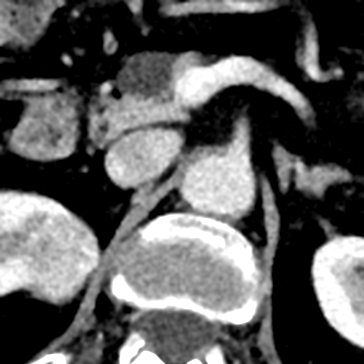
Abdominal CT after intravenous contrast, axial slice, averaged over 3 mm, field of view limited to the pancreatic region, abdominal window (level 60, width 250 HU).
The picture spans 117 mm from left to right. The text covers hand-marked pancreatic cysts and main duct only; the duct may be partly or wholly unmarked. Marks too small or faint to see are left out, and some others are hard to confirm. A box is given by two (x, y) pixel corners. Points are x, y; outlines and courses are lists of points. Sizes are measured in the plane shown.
On this image: This slice shows a cystic lesion in the pancreas, about 2.1 x 1.6 cm. It measures about 10 HU. Cyst: (114, 51)-(172, 97).
IMPRESSION: 21 mm cystic lesion in the pancreas.